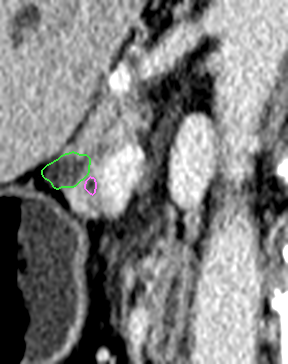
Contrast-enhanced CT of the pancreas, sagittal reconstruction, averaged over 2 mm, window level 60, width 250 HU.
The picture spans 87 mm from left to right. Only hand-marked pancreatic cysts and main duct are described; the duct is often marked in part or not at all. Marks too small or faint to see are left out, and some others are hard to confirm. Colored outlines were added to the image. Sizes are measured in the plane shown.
The structure outlined in green is a cystic lesion of the pancreas. The pink outline marks the main pancreatic duct. This plane shows a cyst in the pancreas, about 15 by 10 mm. It measures about 10 HU. The main pancreatic duct is cut across, about 3 mm in caliber.